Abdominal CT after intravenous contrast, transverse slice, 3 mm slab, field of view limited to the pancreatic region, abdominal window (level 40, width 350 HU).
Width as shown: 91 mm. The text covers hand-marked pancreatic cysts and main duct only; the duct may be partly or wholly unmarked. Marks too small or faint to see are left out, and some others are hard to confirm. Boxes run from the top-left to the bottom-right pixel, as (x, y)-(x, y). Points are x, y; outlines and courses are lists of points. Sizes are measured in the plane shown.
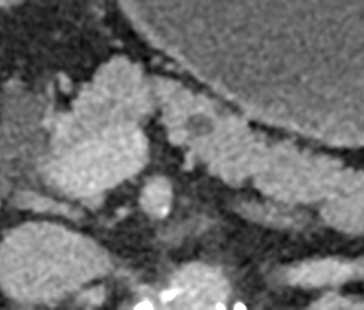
- Cysts: There is a pancreatic cyst, measuring about 8 by 6 mm on this slice.
- Main duct: The main pancreatic duct is cut across, about 2 mm in diameter.
- Position: Cyst at (184, 113)-(213, 135). Main duct: (109, 104).
- Impression: Pancreatic cyst. Main duct up to about 2 mm wide where seen.